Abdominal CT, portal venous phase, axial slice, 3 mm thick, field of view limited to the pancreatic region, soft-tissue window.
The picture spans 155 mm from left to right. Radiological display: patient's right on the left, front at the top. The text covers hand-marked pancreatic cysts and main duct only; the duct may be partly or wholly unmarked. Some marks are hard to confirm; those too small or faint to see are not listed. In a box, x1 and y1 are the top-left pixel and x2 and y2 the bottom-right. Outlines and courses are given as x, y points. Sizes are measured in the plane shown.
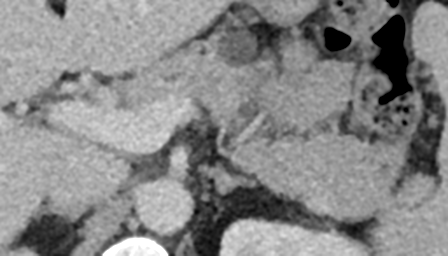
Pancreatic cystic lesion, about 14 by 12 mm in this plane. Its attenuation is about 10 HU. The main duct crosses this plane, about 2 mm in diameter. Cyst at x1=218 y1=27 x2=256 y2=65. Position of the main duct: (171, 78).